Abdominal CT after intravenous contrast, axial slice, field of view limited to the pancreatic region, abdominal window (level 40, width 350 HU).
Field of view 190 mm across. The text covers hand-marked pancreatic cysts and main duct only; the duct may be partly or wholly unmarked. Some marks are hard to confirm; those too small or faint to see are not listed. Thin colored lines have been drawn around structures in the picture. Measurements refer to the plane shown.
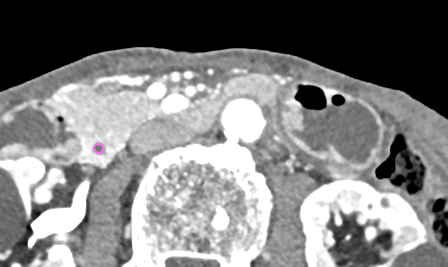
The structure outlined in pink is the main pancreatic duct. This slice does not pass through a cyst. The main duct crosses this plane, about 6 mm in diameter.